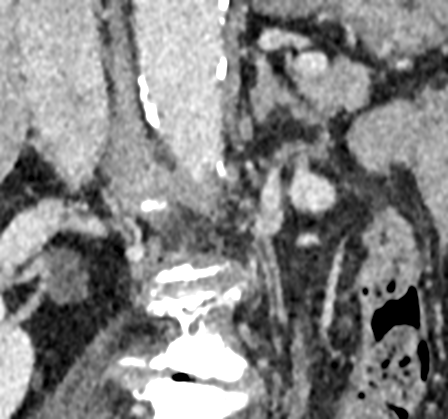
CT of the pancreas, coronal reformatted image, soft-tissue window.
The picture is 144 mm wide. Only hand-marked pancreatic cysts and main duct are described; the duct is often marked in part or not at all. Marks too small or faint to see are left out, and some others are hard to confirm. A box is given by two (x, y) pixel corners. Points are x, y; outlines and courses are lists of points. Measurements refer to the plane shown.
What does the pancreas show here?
This plane does not pass through a cyst. The main duct crosses this plane, about 2 mm in caliber. Main duct at (343, 85).